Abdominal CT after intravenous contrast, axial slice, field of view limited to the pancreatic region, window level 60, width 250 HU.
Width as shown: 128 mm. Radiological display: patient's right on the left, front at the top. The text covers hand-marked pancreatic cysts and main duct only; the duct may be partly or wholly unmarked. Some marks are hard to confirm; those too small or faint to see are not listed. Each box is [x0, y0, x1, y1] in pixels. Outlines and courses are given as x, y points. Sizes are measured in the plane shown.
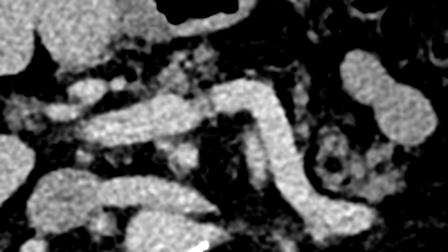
- Cysts: There is a pancreatic cyst, measuring about 6 by 3 mm on this slice.
- Position: Cyst at [135, 88, 154, 100].
- Impression: Pancreatic cyst.